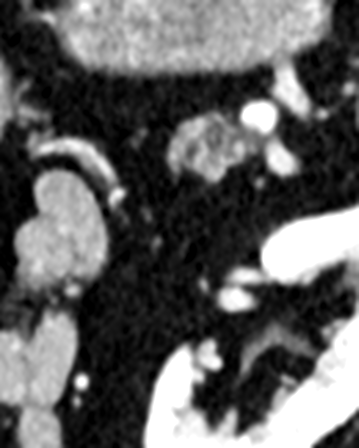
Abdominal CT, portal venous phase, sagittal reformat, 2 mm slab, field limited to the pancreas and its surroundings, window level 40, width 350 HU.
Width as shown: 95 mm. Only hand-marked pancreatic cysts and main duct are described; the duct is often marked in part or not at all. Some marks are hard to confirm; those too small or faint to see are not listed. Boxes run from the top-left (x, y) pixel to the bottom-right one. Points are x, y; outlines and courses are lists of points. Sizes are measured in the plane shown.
Findings: Pancreatic cystic lesion, about 5 mm in this plane. Position of the cyst: (237, 128) to (255, 137).
Conclusion: Cystic lesion in the pancreas.